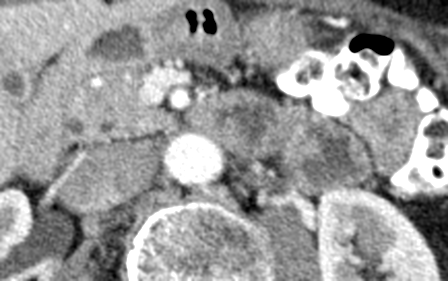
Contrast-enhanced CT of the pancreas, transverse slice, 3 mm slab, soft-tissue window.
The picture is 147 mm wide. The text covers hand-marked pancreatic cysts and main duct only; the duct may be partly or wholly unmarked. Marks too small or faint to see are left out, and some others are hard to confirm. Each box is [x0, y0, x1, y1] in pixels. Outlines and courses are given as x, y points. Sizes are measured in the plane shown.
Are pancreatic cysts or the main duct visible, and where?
This slice does not pass through a cyst. The main pancreatic duct is cut across, about 3 mm in diameter. Main duct at (106, 127).